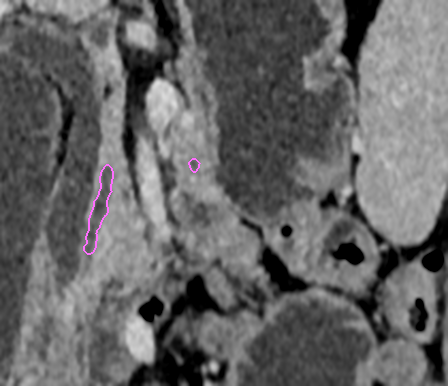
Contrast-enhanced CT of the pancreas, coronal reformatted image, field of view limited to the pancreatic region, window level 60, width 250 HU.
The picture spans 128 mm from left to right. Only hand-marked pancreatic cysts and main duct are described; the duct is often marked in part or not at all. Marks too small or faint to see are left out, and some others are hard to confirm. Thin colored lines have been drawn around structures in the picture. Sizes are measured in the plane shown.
{"outlines": "The structure outlined in pink is the main pancreatic duct.", "cysts": "No pancreatic cyst is seen on this plane.", "main duct": "The longest visible stretch of the main duct spans about 25 mm, with one further segment on this plane; it is about 3 mm in diameter.", "impression": "Main pancreatic duct up to about 3 mm in this view."}